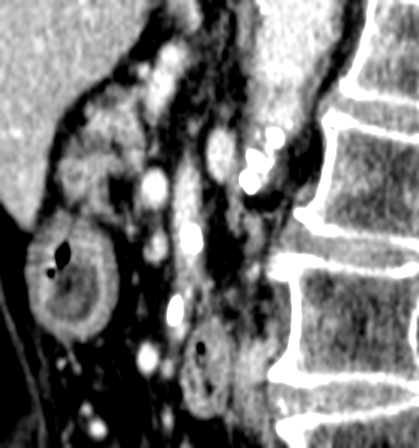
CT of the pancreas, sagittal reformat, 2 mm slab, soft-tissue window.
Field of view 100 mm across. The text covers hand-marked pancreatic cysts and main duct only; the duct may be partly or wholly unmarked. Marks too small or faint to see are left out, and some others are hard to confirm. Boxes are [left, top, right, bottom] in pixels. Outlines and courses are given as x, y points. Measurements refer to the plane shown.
There is a pancreatic cystic lesion, measuring about 6 by 4 mm on this plane. Cyst at [83, 135, 107, 153].